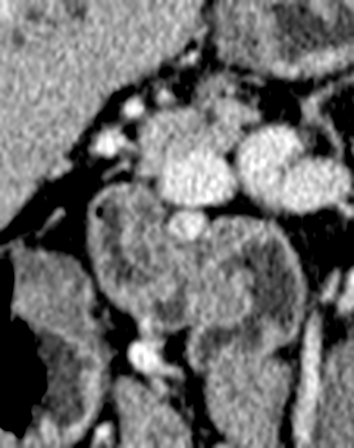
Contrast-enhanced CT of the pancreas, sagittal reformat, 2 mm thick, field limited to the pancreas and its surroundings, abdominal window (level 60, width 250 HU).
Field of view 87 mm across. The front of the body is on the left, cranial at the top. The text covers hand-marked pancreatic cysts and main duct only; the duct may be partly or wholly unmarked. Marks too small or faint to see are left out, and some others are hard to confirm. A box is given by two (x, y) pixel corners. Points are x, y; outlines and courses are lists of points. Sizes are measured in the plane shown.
This plane does not pass through a cyst. The main duct crosses this plane, about 3 mm in caliber. Main duct: (209, 117).